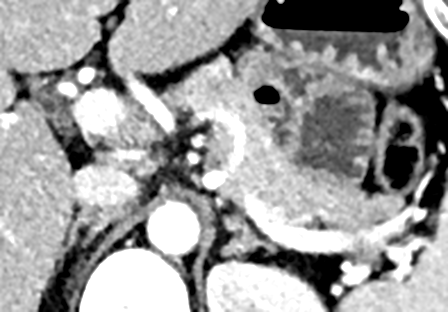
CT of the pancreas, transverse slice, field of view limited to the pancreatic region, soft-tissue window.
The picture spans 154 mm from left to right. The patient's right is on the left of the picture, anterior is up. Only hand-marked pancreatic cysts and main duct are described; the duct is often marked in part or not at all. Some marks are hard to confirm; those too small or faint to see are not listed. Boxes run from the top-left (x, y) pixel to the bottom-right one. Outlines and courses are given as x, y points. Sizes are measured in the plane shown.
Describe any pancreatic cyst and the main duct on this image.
No pancreatic cyst is seen on this slice. The main duct crosses this plane, about 2 mm wide. Main duct at (217, 87).